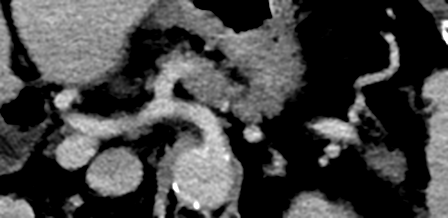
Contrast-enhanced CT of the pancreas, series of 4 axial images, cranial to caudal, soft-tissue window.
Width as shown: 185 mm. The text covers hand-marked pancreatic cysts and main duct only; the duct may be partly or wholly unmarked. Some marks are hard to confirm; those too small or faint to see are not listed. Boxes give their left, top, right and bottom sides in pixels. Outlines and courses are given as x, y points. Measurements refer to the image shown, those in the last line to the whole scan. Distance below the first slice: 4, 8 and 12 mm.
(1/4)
There is a pancreatic cyst, measuring about 13 by 9 mm on this slice. Its attenuation is about 0 HU. Cyst at left=108, top=78, right=138, bottom=98.
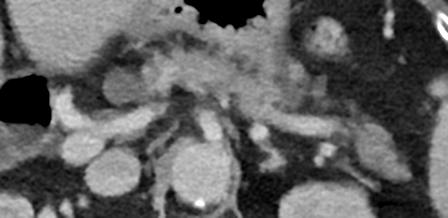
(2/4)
A cyst is seen in the pancreas; it measures about 1.7 x 1.5 cm here. Cyst: left=103, top=69, right=143, bottom=103.
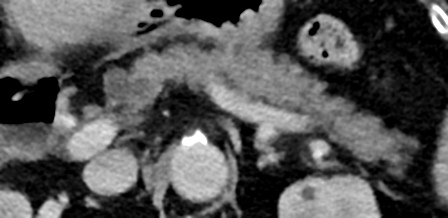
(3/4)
This slice shows a cyst in the pancreas, about 1.4 x 1.1 cm. It measures about 15 HU. Cyst: left=106, top=69, right=131, bottom=99.
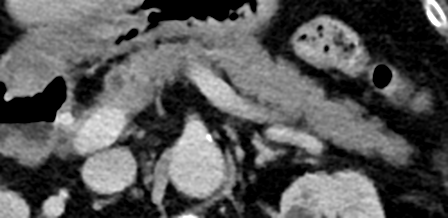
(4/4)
A cyst is seen in the pancreas; it measures about 7 x 6 mm here. Position of the cyst: left=110, top=74, right=123, bottom=89.
Impression: One cyst in the pancreas, 19 mm.